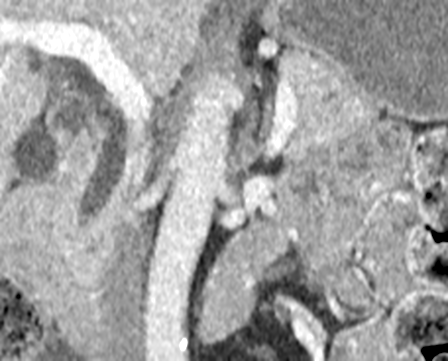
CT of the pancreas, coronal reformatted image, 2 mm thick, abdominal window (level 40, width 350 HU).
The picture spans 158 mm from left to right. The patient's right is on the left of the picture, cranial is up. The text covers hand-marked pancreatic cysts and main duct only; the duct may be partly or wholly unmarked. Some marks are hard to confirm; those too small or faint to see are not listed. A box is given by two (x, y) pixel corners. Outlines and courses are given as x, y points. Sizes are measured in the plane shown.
- Cysts: No pancreatic cyst is seen on this plane.
- Main duct: The main pancreatic duct is cut across, about 3 mm in caliber.
- Position: Main duct: (330, 96).
- Impression: Main pancreatic duct up to about 3 mm in this view.